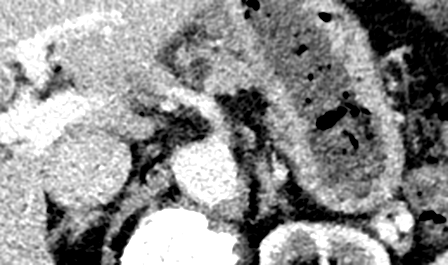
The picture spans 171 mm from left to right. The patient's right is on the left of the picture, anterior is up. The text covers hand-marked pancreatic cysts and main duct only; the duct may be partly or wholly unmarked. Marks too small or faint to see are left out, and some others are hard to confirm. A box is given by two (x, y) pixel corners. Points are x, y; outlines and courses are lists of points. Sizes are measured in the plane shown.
Abdominal CT, portal venous phase, transverse slice, averaged over 3 mm, window level 50, width 250 HU.
Findings: There is a pancreatic cyst, measuring about 10 x 9 mm on this slice. It measures about 15 HU, against about 80 HU in the tissue around it. Outline of the cyst: (199, 57) (205, 58) (208, 61) (209, 71) (200, 82) (197, 82) (188, 70) (187, 65) (192, 60).
Impression: Cyst in the pancreas.